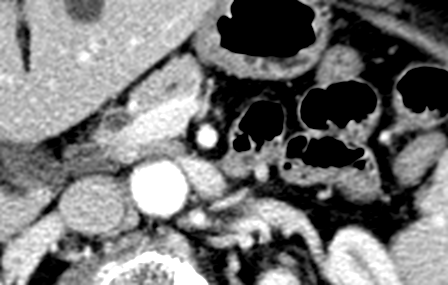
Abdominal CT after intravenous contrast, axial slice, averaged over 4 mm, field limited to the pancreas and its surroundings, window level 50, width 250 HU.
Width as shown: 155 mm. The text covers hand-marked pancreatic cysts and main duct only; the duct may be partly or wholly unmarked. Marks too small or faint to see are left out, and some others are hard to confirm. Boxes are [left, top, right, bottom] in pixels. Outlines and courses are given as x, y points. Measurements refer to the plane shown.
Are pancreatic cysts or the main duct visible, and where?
There is a pancreatic cyst, measuring about 9 x 6 mm on this slice. Its attenuation is about 20 HU; the surrounding tissue measures about 105 HU. Position of the cyst: [105, 114, 129, 130].